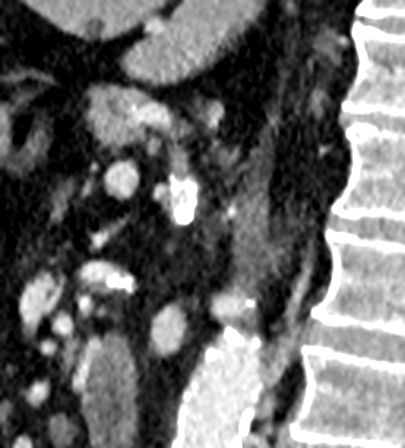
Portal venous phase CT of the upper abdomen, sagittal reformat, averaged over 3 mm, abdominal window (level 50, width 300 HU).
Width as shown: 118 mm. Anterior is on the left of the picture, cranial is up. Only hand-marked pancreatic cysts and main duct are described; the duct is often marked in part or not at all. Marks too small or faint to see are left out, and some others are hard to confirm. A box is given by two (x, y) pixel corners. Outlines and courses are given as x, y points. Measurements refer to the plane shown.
On this image: This plane does not pass through a cyst. The main pancreatic duct is cut across, about 3 mm wide. Main duct at (111, 104).
IMPRESSION: Main pancreatic duct up to about 3 mm in this view.